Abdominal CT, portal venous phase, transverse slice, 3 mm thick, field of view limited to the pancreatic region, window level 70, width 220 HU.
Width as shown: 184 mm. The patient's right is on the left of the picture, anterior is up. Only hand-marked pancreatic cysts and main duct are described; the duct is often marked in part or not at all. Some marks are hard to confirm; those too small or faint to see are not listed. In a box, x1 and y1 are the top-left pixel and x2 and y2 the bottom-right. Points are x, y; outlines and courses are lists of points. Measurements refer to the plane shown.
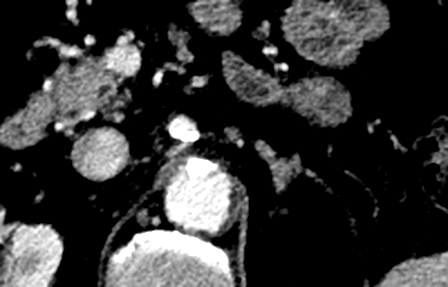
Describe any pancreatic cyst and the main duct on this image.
This slice does not pass through a cyst. The main duct crosses this plane, about 5 mm in diameter. Main duct: (103, 89).